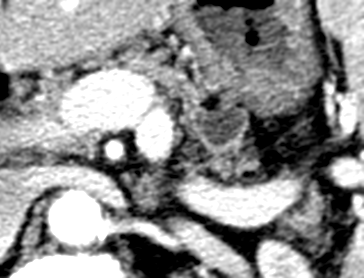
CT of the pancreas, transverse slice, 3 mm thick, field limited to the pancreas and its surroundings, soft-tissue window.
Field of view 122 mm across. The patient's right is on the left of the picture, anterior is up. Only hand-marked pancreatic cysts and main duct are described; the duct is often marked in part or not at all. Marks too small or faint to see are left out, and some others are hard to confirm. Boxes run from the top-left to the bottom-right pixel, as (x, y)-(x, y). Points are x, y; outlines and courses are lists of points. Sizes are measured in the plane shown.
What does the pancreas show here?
This slice shows a cyst in the pancreas, about 14 x 11 mm. Its attenuation is about 10 HU. Position of the cyst: (203, 108)-(242, 145).